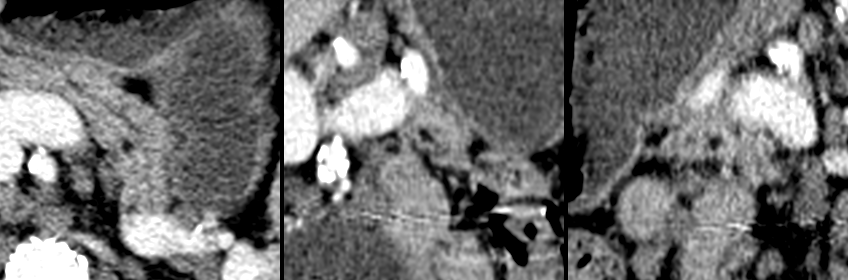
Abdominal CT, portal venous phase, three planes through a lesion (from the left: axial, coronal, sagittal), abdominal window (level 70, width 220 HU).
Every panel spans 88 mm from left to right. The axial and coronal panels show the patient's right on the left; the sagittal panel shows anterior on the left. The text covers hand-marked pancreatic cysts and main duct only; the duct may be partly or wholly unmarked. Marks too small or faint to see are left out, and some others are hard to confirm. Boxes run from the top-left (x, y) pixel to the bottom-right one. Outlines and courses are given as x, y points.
All three panels show a cyst in the pancreas. On these planes it measures about 6 mm transverse, 5 mm anteroposterior and 6 mm craniocaudal. Measured obliquely, it reaches about 8 mm. It extends beyond these planes, to about 10 mm at its longest. The main duct can be seen on the axial and sagittal panels, about 3 mm in caliber. Cyst on the axial panel: (126, 145). Cyst on the coronal panel: (418, 127) to (436, 144). Cyst on the sagittal panel at (706, 134) to (720, 151).